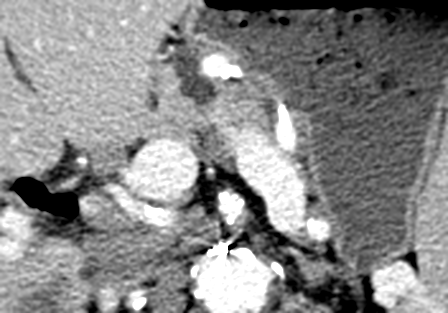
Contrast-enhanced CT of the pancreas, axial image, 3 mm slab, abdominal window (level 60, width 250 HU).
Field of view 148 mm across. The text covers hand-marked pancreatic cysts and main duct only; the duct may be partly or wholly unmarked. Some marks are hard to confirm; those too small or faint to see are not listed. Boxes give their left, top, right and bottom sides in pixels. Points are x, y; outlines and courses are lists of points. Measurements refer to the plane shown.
Pancreatic cystic lesion, about 2.0 x 1.0 cm in this plane. It measures about 20 HU, against about 95 HU in the tissue around it. Position of the cyst: left=174, top=48, right=217, bottom=105.